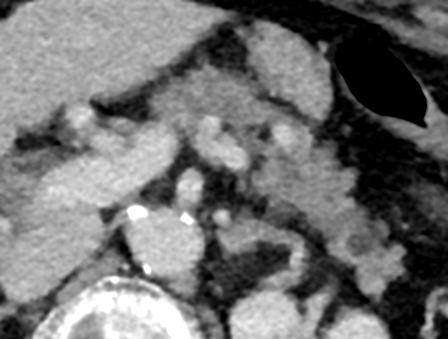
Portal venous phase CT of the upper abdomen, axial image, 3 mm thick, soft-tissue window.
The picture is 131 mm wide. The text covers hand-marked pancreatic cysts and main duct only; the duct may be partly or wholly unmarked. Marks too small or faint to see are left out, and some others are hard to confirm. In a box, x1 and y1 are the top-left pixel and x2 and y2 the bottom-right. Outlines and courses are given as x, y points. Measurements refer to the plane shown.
There is a pancreatic cystic lesion, measuring about 8 by 7 mm on this slice. It measures about 5 HU, against about 45 HU in the tissue around it. Cyst: x1=347 y1=233 x2=372 y2=255.